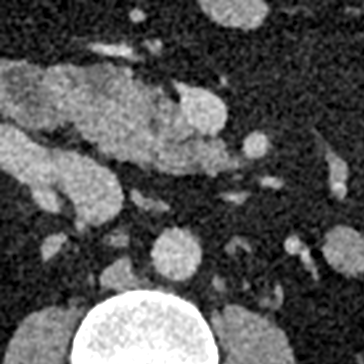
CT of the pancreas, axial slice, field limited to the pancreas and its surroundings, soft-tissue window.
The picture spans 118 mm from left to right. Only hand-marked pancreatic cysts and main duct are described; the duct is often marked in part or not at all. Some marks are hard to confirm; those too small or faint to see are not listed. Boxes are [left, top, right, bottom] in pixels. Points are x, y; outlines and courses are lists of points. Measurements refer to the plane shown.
On this image: A cystic lesion is seen in the pancreas; it measures about 12 by 9 mm here. Its attenuation is about 15 HU. Cyst: [85, 67, 111, 97].
Conclusion: Pancreatic cystic lesion, up to 12 mm.